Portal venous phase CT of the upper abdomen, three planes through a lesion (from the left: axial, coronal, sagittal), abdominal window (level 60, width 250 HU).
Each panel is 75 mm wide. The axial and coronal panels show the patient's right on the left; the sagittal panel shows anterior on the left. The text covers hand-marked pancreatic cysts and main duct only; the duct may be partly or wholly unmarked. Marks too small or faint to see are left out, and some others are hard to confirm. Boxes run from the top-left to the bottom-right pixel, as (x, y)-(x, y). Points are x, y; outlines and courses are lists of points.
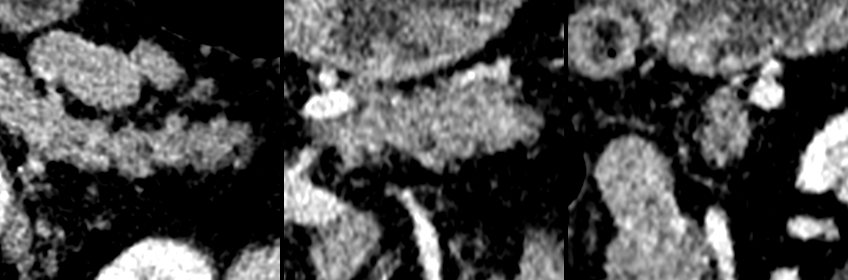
Findings: All three panels show a cystic lesion in the pancreas. On these planes it measures about 5 mm transverse, 4 mm anteroposterior and 5 mm craniocaudal. One further cystic lesion is also in view. Position of the cyst on the axial panel: (144, 150). Cyst on the coronal panel: (427, 142). Cyst on the sagittal panel at (721, 142).
Summary: 5 mm cystic lesion in the pancreas.